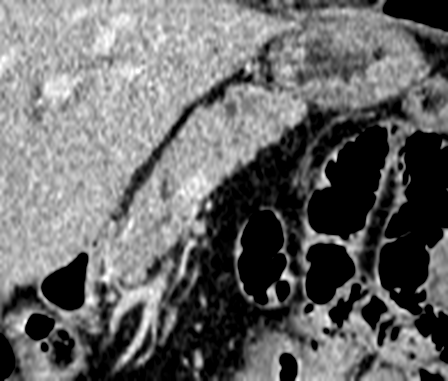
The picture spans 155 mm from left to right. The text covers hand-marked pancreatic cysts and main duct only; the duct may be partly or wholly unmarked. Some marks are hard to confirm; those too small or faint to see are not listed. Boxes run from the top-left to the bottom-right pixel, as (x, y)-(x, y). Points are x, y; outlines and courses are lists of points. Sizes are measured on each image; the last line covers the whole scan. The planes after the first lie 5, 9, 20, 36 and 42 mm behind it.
Portal venous CT of the pancreas, 6 coronal reformats from front to back, soft-tissue window.
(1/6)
Pancreatic cystic lesion, about 7 by 4 mm in this plane. The main duct crosses this plane, about 2 mm in caliber. Position of the cyst: (161, 179)-(170, 197). Main duct: (158, 223).
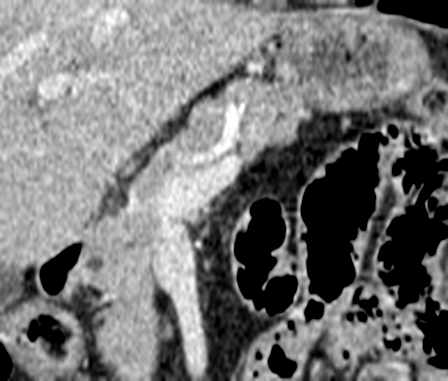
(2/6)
This plane shows two cystic lesions in the pancreas. From left to right on the picture: The first is about 9 by 6 mm. The second measures about 5 mm. The main pancreatic duct is cut across, about 2 mm wide. First cyst at (84, 248)-(102, 271). Second cyst: (274, 110)-(284, 123). Main duct at (129, 244).
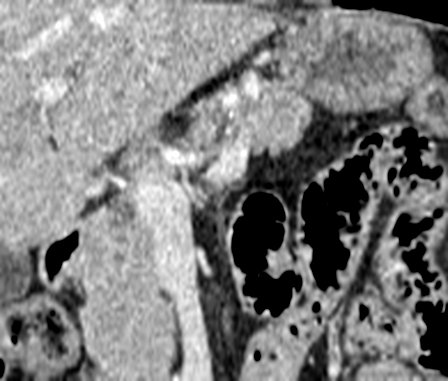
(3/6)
There is a pancreatic cystic lesion, measuring about 11 by 5 mm on this plane. Cyst at (106, 198)-(134, 218).
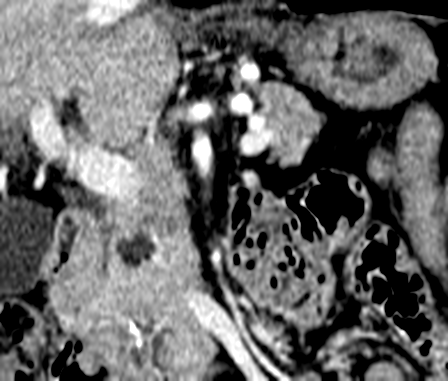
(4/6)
Pancreatic cystic lesion, about 13 by 11 mm in this plane. Its attenuation is about 15 HU. Position of the cyst: (119, 233)-(153, 268).
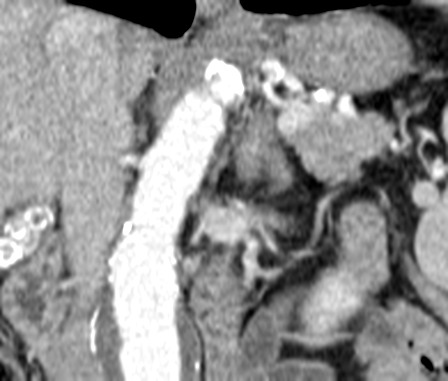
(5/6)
A cystic lesion is seen in the pancreas; it measures about 4 mm here. Cyst: (337, 158).
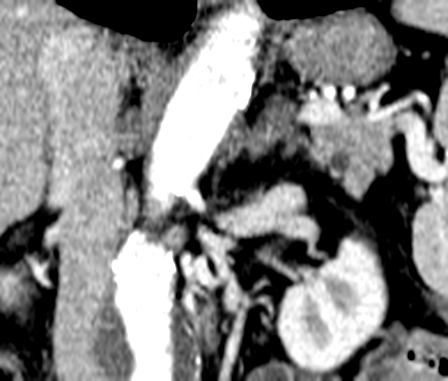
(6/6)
This plane shows a cystic lesion in the pancreas, about 9 by 6 mm. Cyst at (331, 150)-(349, 174).
IMPRESSION: Six cystic lesions of the pancreas, the largest 14 mm.